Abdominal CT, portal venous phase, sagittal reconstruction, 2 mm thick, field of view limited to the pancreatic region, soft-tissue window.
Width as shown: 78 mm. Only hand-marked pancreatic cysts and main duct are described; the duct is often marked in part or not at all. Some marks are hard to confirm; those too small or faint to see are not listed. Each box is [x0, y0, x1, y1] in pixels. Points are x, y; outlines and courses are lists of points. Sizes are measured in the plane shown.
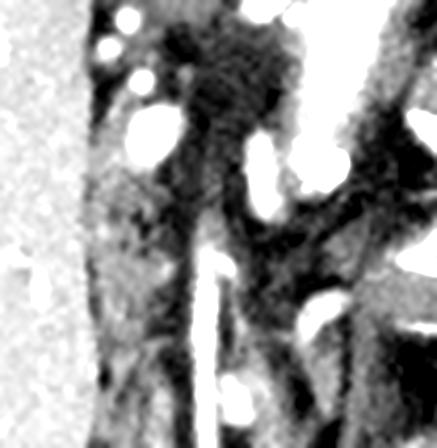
No pancreatic cyst is seen on this plane. The main duct crosses this plane, about 3 mm in caliber. Position of the main duct: (113, 217).